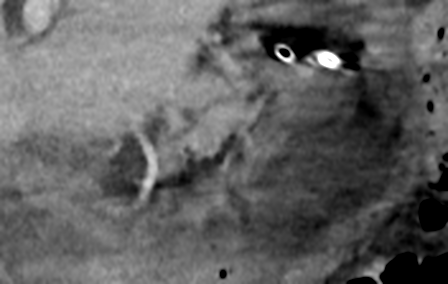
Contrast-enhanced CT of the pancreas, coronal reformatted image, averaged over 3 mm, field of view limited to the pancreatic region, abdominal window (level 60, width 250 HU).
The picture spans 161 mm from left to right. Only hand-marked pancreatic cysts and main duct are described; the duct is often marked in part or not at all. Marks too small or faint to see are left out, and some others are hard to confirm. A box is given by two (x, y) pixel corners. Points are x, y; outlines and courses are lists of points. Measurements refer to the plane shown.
Findings: A cystic lesion is seen in the pancreas; it measures about 8 by 5 mm here. It comes within 1 mm of the main duct here. The main duct is cut in two separate segments on this plane, about 3 mm wide. Cyst at (181, 104)-(194, 124). Course of the first duct segment: (176, 136) (194, 124). Course of the second duct segment: (205, 108) (225, 100).
Summary: Pancreatic cystic lesion, up to 8 mm. Main pancreatic duct up to about 3 mm in this view.